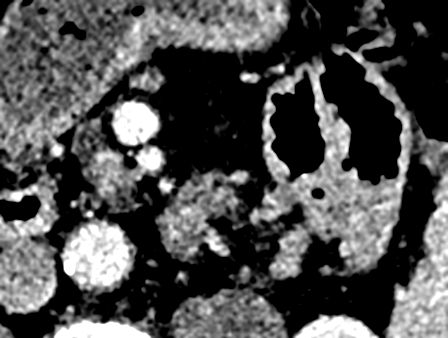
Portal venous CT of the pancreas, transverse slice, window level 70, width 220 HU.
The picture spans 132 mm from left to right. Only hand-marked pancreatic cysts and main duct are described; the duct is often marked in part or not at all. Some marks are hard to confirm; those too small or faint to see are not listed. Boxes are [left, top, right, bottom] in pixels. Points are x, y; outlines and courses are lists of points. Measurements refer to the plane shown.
On this image: A cystic lesion is seen in the pancreas; it measures about 11 by 7 mm here. It measures about 20 HU. Outline of the cyst: 85,129 95,131 98,139 95,152 86,162 82,163 78,160 75,153 76,138 78,134.
Impression: 11 mm cystic lesion in the pancreas.